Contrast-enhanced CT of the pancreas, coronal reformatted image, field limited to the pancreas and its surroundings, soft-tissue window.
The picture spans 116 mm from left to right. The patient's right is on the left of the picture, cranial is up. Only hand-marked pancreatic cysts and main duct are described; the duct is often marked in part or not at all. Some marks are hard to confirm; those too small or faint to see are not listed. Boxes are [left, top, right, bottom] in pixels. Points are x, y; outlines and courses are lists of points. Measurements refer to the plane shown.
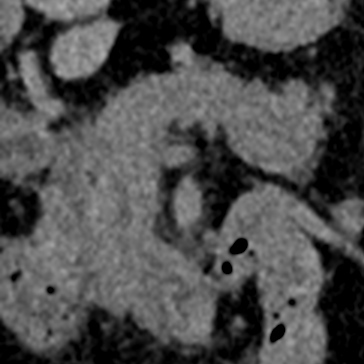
FINDINGS: There is a pancreatic cystic lesion, measuring about 5 mm on this plane. Cyst: [86, 170, 95, 185].
Summary: Pancreatic cystic lesion.